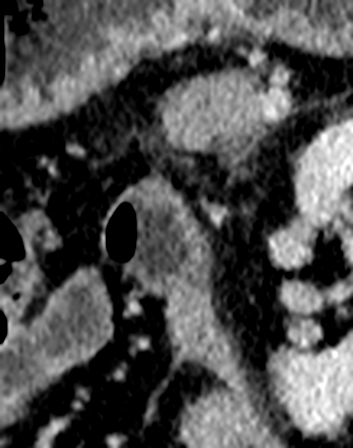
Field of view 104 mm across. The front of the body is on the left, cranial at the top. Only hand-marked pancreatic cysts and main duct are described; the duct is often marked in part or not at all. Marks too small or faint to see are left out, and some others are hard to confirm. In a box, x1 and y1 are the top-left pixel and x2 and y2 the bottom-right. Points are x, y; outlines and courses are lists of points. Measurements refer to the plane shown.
Contrast-enhanced CT of the pancreas, sagittal reformat, 3 mm slab, field limited to the pancreas and its surroundings, window level 50, width 250 HU.
Description: No pancreatic cyst is seen on this plane. The main pancreatic duct is cut across, about 3 mm in diameter. Position of the main duct: (205, 104).
Impression: Main pancreatic duct up to about 3 mm in this view.